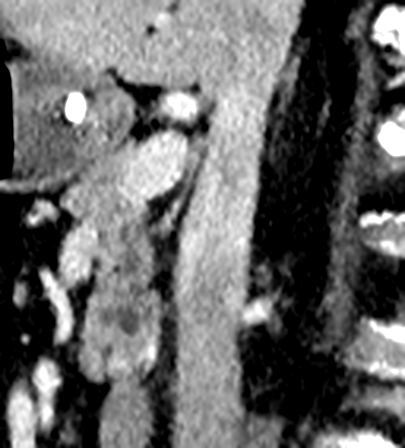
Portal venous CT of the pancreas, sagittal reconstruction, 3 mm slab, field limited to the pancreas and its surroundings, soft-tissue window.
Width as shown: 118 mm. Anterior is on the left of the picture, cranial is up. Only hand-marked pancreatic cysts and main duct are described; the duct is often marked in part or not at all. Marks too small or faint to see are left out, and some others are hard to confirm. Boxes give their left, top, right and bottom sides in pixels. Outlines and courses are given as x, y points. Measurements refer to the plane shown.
This plane shows four cystic areas. They are listed from left to right, the upper first where one lies above another. The first is about 4 mm. The second measures about 6 x 4 mm. The third measures about 6 by 3 mm. The fourth measures about 9 by 7 mm. The first and fourth belong to a single lesion that the plane cuts more than once. The third lies about 5 mm from the main duct. The attenuation of the fourth is about 5 HU. The main duct is cut in two separate segments on this plane, 3 to 5 mm in diameter. First area at (106, 317). Position of the second area: left=100, top=344, right=112, bottom=364. Third area at left=115, top=257, right=134, bottom=268. Fourth area at left=113, top=307, right=139, bottom=336. Position of the first duct segment: (102, 180). Second duct segment at (124, 233).